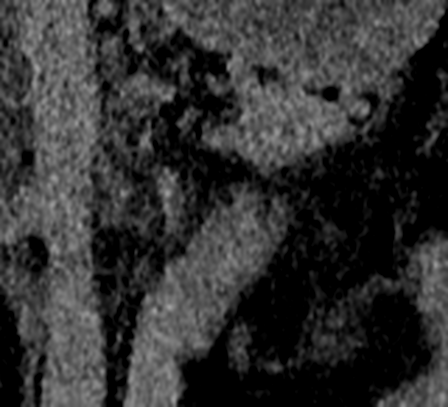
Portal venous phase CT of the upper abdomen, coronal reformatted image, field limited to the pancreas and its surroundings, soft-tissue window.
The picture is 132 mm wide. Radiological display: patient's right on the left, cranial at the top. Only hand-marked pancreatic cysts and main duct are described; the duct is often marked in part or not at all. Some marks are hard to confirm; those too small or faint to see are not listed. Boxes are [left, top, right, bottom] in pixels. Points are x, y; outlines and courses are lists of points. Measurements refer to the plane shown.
Findings: This plane does not pass through a cyst. The main duct crosses this plane, about 2 mm in diameter. Main duct at (287, 130).
Conclusion: Main pancreatic duct up to about 2 mm in this view.